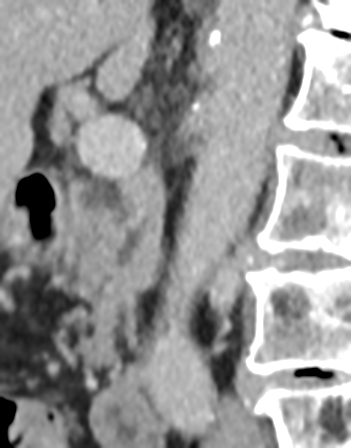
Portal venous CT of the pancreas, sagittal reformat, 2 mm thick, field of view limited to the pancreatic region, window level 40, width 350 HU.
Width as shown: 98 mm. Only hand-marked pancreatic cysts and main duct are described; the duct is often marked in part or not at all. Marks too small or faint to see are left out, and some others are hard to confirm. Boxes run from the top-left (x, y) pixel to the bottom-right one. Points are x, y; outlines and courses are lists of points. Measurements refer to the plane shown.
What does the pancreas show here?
Two pancreatic cysts are seen on this plane. They are listed from left to right on the picture. The first measures about 14 x 9 mm. The second is about 11 x 6 mm. The attenuation of the first is about 15 HU; the surrounding tissue measures about 85 HU. The main pancreatic duct is cut across, about 3 mm wide. First cyst: (82, 173) to (123, 209). The edge of the second cyst runs through 112,408 120,410 122,419 134,428 135,433 129,441 120,440 117,437 117,424 107,414 108,410. Position of the main duct: (122, 221).